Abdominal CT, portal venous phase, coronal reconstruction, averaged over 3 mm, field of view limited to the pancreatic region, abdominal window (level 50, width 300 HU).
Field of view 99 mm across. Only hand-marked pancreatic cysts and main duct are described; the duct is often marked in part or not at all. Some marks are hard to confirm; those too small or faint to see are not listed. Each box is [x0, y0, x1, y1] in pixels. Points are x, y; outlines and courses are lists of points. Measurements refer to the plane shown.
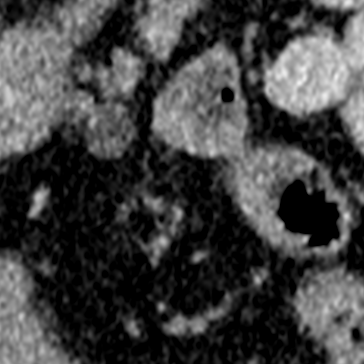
Description: There is a pancreatic cyst, measuring about 13 by 12 mm on this plane. Its attenuation is about 5 HU. Cyst at [88, 111, 131, 158].
Conclusion: Pancreatic cyst.